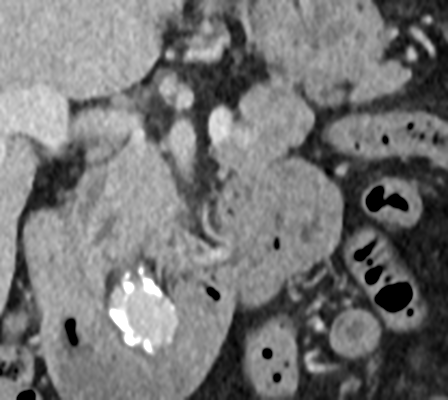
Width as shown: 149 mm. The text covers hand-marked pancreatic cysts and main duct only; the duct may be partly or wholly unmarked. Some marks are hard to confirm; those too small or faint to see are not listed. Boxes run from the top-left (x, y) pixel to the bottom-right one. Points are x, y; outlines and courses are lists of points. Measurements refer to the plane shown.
CT of the pancreas, coronal reformat, 2 mm thick, field of view limited to the pancreatic region, abdominal window (level 40, width 350 HU).
The main pancreatic duct runs in this plane for about 12 mm, about 4 mm in diameter. The main duct runs through 96,241 111,220.